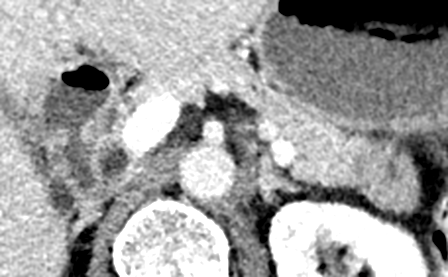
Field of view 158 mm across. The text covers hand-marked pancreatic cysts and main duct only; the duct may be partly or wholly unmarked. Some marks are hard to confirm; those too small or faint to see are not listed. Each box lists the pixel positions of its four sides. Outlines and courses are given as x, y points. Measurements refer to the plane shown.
Portal venous phase CT of the upper abdomen, axial slice, averaged over 3 mm, field limited to the pancreas and its surroundings, soft-tissue window.
This slice does not pass through a cyst. The main duct crosses this plane, about 2 mm in caliber. Main duct: (254, 87).